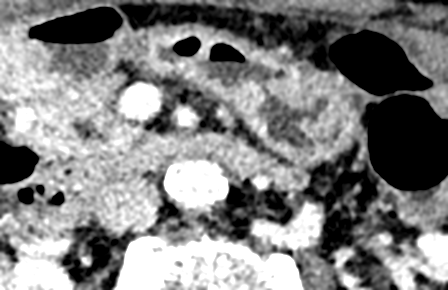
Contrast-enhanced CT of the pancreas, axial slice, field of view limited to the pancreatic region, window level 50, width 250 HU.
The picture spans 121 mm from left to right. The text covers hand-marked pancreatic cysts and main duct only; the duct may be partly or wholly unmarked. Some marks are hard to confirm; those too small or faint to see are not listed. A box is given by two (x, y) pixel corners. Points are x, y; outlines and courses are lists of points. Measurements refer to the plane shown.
On this image: Pancreatic cystic lesion, about 11 by 7 mm in this plane. Its attenuation is about 20 HU. Outline of the cyst: (76, 117) (87, 118) (94, 122) (104, 138) (93, 138) (82, 143) (68, 128) (68, 124).
IMPRESSION: Cystic lesion in the pancreas.